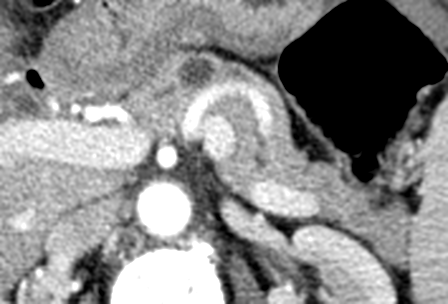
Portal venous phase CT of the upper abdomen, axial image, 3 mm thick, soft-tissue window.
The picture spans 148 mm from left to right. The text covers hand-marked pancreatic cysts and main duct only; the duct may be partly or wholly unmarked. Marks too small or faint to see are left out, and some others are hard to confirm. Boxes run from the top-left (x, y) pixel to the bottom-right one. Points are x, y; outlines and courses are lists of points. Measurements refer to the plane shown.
Findings: Pancreatic cystic lesion, about 12 by 10 mm in this plane. It measures about 10 HU. The main duct is cut in four separate segments on this slice, about 3 mm in diameter. Cyst at (178, 58) to (213, 87). First duct segment: (171, 88). Course of the second duct segment: 230,71 245,78. Third duct segment at (261, 143). Position of the fourth duct segment: (258, 158).
Impression: Pancreatic cystic lesion. Main pancreatic duct up to about 3 mm in this view.